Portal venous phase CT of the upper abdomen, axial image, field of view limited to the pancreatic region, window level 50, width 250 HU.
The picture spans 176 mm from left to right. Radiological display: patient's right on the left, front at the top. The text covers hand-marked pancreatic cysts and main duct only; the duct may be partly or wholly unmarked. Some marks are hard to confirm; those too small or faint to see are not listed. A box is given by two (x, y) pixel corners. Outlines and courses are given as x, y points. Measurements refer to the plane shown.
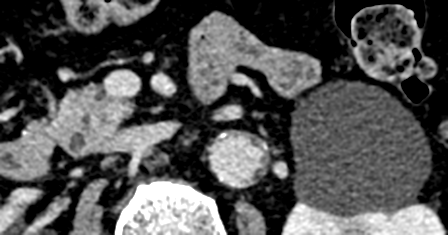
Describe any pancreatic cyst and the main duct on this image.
Two pancreatic cysts are seen on this slice. From left to right on the picture: The first measures about 4 mm. The second is about 4 mm. Position of the first cyst: (85, 119). Second cyst at (99, 96).